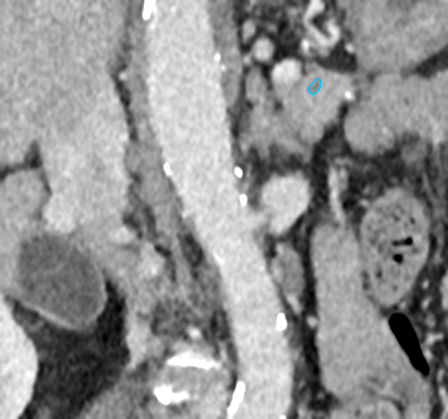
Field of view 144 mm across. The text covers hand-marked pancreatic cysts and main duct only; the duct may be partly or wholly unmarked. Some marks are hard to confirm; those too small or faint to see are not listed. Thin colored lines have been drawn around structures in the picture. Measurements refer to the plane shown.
Portal venous phase CT of the upper abdomen, coronal reconstruction, averaged over 2 mm, field of view limited to the pancreatic region, window level 40, width 350 HU.
The structure outlined in blue is the main pancreatic duct. This plane does not pass through a cyst. The main duct crosses this plane, about 2 mm wide.